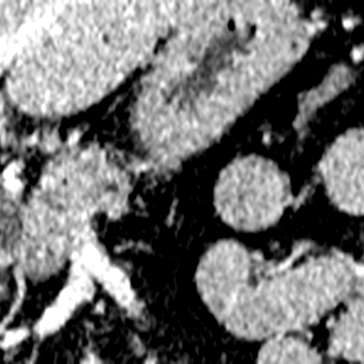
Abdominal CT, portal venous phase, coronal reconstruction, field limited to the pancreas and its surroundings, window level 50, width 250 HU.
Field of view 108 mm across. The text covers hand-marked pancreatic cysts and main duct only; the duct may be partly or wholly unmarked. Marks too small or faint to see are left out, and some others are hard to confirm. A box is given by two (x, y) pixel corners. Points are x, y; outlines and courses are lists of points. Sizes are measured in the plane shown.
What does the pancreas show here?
This plane shows a cyst in the pancreas, about 4 mm. Cyst at (110, 187).